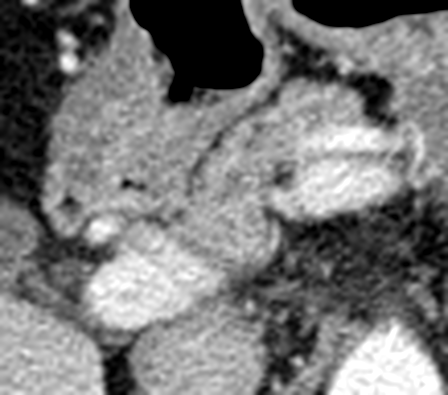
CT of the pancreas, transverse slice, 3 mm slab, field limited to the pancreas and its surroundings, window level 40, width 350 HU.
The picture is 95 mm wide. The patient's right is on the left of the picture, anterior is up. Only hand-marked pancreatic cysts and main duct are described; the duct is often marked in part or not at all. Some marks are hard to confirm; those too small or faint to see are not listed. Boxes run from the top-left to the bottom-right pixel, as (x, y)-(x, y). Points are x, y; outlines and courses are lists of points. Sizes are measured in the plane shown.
{"cysts": "No pancreatic cyst is seen on this slice.", "main duct": "The main duct can be followed for about 8 mm on this slice, about 2 mm in caliber.", "position": "The main duct runs through (222, 197) (235, 176).", "impression": "Main duct up to about 2 mm wide where seen."}